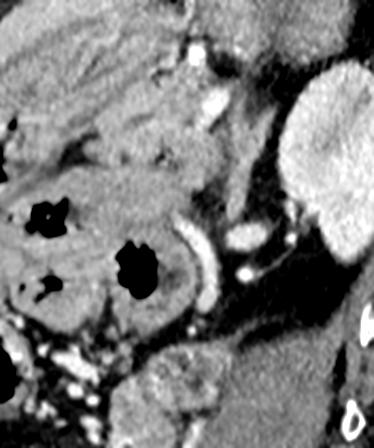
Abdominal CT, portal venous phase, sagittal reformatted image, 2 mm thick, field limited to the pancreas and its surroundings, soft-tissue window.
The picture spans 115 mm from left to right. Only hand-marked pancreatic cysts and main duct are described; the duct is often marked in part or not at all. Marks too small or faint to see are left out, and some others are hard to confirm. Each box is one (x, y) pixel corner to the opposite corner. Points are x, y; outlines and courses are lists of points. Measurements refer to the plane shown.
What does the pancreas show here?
This plane does not pass through a cyst. The main duct is cut in two separate segments on this plane, about 3 mm in caliber. First duct segment at (134, 121). Second duct segment: (189, 122).